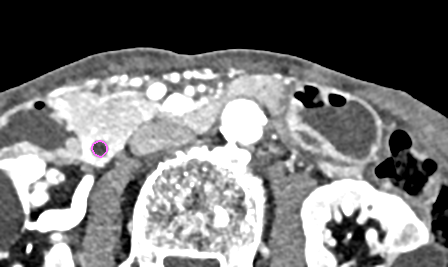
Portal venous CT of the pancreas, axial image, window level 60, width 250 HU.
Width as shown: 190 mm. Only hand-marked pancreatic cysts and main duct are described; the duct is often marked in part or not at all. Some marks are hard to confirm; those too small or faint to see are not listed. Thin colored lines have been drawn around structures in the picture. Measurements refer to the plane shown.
The pink outline marks the main pancreatic duct. This slice does not pass through a cyst. The main pancreatic duct is cut across, about 6 mm in diameter.